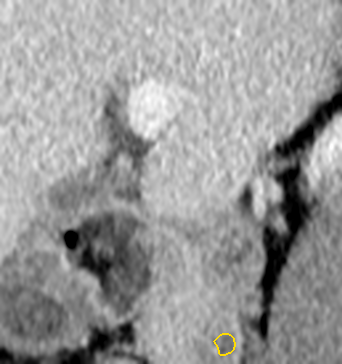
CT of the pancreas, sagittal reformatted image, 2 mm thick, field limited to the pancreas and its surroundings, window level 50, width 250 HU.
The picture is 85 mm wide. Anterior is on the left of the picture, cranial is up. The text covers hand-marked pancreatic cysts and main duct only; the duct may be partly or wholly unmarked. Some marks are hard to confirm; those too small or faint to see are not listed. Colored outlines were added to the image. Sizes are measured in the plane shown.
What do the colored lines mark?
The yellow outline marks a pancreatic cyst. This plane shows a cyst in the pancreas, about 5 mm.